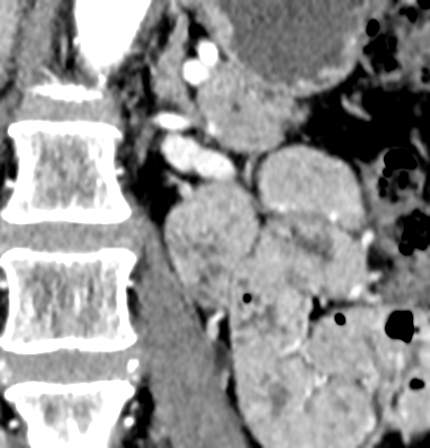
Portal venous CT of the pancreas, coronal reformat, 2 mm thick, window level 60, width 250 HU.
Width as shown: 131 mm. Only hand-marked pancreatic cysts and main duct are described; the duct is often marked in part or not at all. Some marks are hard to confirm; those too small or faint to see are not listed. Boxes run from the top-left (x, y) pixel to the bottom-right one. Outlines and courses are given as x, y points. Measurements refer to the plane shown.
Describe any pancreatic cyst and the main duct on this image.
No pancreatic cyst is seen on this plane. The main duct crosses this plane, about 3 mm wide. Main duct: (235, 106).